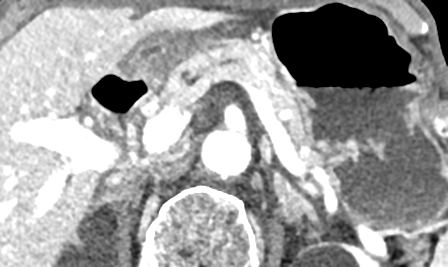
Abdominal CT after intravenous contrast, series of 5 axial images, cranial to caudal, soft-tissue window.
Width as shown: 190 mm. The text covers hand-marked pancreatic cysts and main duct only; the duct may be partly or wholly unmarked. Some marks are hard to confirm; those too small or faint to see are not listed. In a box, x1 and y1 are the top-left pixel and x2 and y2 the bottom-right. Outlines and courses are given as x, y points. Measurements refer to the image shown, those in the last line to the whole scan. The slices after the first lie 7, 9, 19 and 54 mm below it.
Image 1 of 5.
There is a pancreatic cyst, measuring about 4 mm on this slice. The main duct is cut in two separate segments on this slice, about 3 mm in diameter. Cyst at (184, 74). First duct segment: (192, 80). Course of the second duct segment: 222,63 230,61.
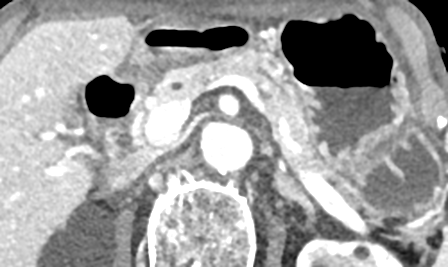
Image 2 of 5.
Two pancreatic cysts are seen on this slice. From left to right on the picture: The first measures about 7 by 6 mm. The second measures about 4 mm. The main pancreatic duct meets this plane in two places, 2 to 4 mm in diameter. Position of the first cyst: x1=116 y1=134 x2=130 y2=146. Second cyst at (263, 95). Position of the first duct segment: (175, 85). The second duct segment runs through 259,69 273,81.
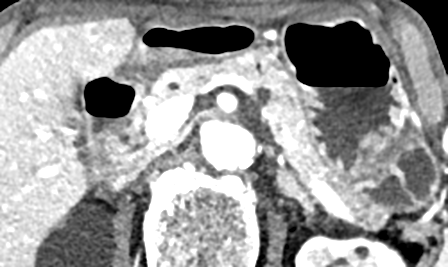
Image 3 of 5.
There are three pancreatic cysts in view. From left to right on the picture: The first measures about 4 mm. The second is about 3 mm. The third measures about 7 x 6 mm. The second lies less than 1 mm from the main pancreatic duct on this image. The main duct is cut in three separate segments on this slice, 2 to 4 mm in caliber. First cyst at (123, 139). Position of the second cyst: (258, 66). Third cyst: x1=256 y1=88 x2=271 y2=103. First duct segment: (173, 86). Position of the second duct segment: (260, 71). Third duct segment: (290, 98).
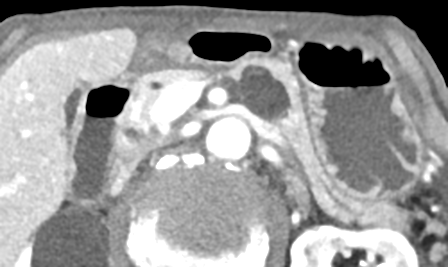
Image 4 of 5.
This slice shows a cyst in the pancreas, about 26 x 18 mm. The main pancreatic duct meets this plane in two places, about 3 mm wide. Position of the cyst: x1=240 y1=66 x2=289 y2=121. First duct segment at (156, 85). Course of the second duct segment: 328,190 347,208.
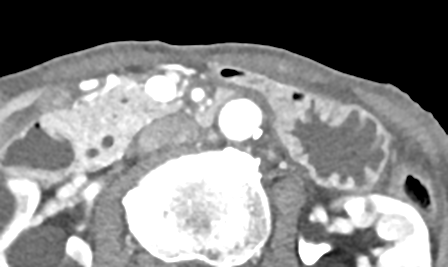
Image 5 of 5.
A cyst is seen in the pancreas; it measures about 3 mm here. The main duct crosses this plane, about 5 mm in diameter. Position of the cyst: (123, 99). Position of the main duct: (107, 141).
IMPRESSION: Five cystic lesions of the pancreas, the largest 28 mm. Main pancreatic duct up to about 5 mm.